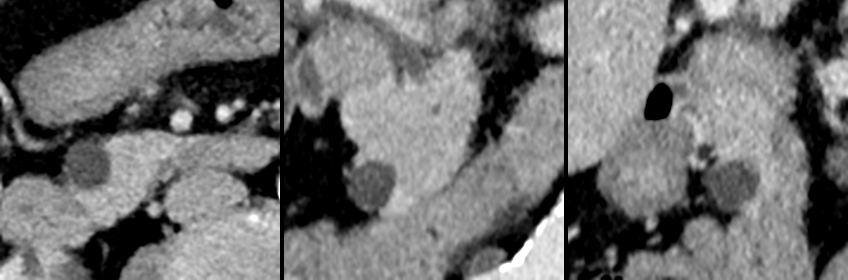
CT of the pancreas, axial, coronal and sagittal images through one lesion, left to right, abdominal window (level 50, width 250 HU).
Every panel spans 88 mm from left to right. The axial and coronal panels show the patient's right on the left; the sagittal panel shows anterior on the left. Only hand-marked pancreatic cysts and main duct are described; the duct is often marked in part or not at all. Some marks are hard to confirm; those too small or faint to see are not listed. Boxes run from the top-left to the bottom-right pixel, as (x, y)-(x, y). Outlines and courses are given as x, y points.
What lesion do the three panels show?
The three planes cross in a pancreatic cystic lesion. On these planes it measures about 16 mm transverse, 18 mm anteroposterior and 16 mm craniocaudal. Its volume is about 2 mL. Its attenuation is about 10 HU. Outline of the cyst on the axial panel: (81, 139) (99, 140) (108, 154) (110, 163) (110, 172) (106, 181) (99, 186) (88, 190) (78, 187) (66, 171) (66, 155) (70, 148). The edge of the cyst on the coronal panel runs through (368, 161) (378, 162) (388, 166) (394, 170) (396, 175) (394, 186) (387, 201) (378, 211) (375, 212) (362, 202) (351, 199) (348, 195) (350, 188) (350, 182) (347, 177) (348, 170). The edge of the cyst on the sagittal panel runs through (732, 161) (740, 161) (749, 169) (758, 172) (759, 182) (754, 196) (751, 199) (735, 210) (728, 211) (720, 208) (713, 201) (710, 196) (710, 190) (703, 182) (703, 178) (708, 170) (719, 168).